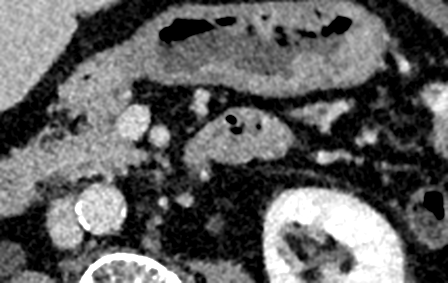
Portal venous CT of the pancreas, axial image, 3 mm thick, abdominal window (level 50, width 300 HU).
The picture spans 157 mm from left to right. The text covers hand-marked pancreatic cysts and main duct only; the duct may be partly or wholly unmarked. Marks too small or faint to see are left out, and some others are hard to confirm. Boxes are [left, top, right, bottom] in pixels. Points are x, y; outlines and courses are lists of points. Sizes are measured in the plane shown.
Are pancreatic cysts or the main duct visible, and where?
No pancreatic cyst is seen on this slice. The main pancreatic duct is cut across, about 2 mm in diameter. Position of the main duct: (88, 164).